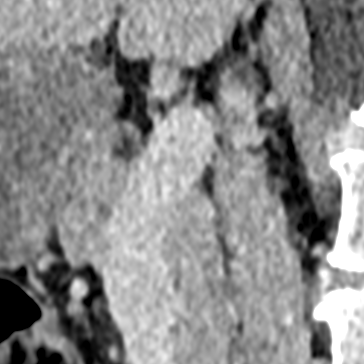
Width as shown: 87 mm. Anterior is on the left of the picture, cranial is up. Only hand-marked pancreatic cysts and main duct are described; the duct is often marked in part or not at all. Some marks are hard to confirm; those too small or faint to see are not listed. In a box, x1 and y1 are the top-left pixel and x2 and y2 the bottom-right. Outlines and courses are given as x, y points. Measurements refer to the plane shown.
Portal venous phase CT of the upper abdomen, sagittal reformat, field of view limited to the pancreatic region, window level 50, width 250 HU.
Pancreatic cystic lesion, about 7 by 6 mm in this plane. The main duct crosses this plane, about 2 mm wide. Position of the cyst: x1=113 y1=135 x2=141 y2=161. Main duct: (101, 208).